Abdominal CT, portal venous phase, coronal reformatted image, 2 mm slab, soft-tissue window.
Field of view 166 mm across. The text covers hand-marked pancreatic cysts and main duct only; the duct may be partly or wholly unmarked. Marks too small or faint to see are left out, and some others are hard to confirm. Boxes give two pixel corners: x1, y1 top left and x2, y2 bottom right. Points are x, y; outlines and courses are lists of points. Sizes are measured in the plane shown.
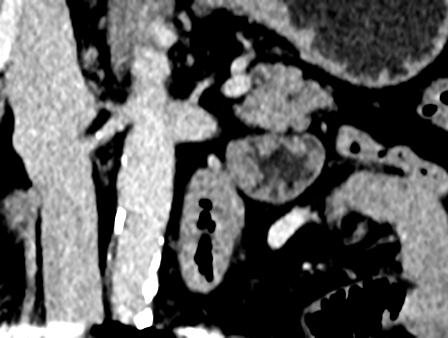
This plane does not pass through a cyst. The main pancreatic duct is cut across, about 3 mm wide. Position of the main duct: (290, 98).